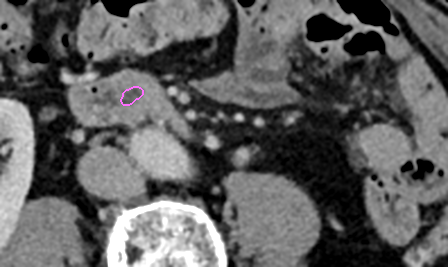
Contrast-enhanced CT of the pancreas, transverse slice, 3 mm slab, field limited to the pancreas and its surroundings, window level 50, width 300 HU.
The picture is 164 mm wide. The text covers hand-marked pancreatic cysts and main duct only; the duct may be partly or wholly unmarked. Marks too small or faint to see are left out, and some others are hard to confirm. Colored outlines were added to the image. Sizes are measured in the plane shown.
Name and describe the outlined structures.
The pink outline marks a pancreatic cyst. There is a pancreatic cyst, measuring about 8 x 4 mm on this slice.